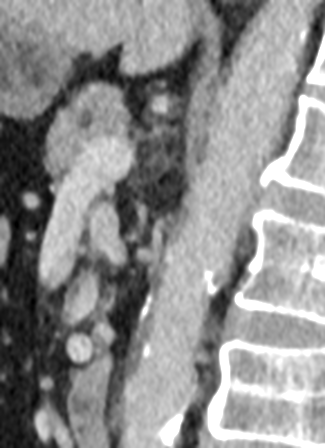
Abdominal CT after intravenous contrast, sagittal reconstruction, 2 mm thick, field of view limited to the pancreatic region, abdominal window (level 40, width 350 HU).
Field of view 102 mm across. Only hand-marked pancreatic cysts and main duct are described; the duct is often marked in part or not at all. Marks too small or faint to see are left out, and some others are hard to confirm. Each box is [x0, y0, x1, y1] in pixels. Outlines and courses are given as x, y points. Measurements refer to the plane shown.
Findings: No pancreatic cyst is seen on this plane. The main pancreatic duct is cut across, about 5 mm wide. Main duct at (87, 116).
IMPRESSION: Main duct up to about 5 mm wide where seen.